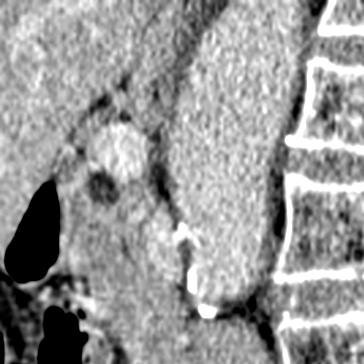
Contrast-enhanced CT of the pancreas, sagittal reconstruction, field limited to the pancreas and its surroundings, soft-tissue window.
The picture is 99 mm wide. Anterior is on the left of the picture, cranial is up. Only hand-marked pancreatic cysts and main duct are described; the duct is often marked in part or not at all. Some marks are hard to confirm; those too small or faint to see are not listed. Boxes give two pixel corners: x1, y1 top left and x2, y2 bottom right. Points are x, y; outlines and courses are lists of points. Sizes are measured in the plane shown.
{"cysts": "This plane shows a cyst in the pancreas, about 11 by 8 mm.", "measurements": "Its attenuation is about 15 HU; the surrounding tissue measures about 105 HU.", "position": "Outline of the cyst: 93,172 105,173 117,185 118,195 113,204 103,206 93,202 87,184 88,177.", "impression": "Cyst in the pancreas."}